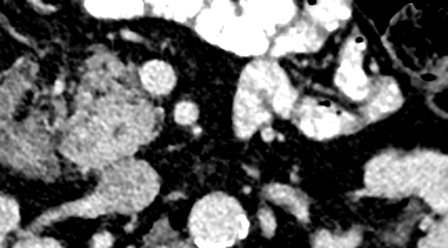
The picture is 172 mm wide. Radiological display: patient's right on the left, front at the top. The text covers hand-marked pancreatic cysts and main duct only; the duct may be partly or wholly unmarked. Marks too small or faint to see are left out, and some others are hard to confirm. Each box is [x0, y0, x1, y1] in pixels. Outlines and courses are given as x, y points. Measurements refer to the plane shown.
Abdominal CT after intravenous contrast, transverse slice, averaged over 3 mm, field limited to the pancreas and its surroundings, soft-tissue window.
Description: This slice does not pass through a cyst. The main duct crosses this plane, about 3 mm in diameter. Main duct: (117, 131).
IMPRESSION: Main pancreatic duct up to about 3 mm in this view.